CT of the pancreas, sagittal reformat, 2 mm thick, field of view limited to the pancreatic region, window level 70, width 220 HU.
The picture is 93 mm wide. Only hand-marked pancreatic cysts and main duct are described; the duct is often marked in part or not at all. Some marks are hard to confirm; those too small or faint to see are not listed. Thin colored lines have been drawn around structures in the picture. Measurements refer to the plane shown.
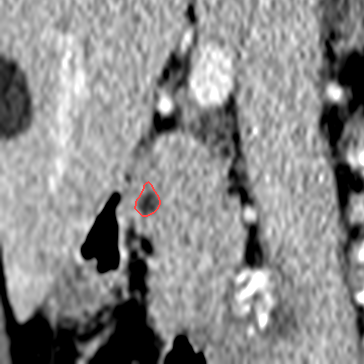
The red outline marks a pancreatic cyst. There is a pancreatic cyst, measuring about 8 by 6 mm on this plane.